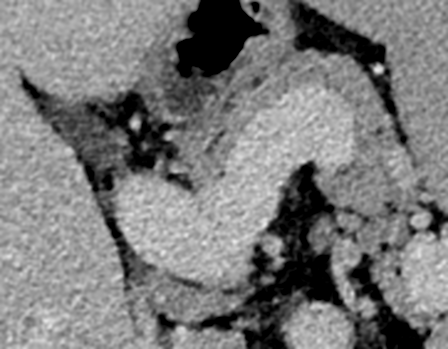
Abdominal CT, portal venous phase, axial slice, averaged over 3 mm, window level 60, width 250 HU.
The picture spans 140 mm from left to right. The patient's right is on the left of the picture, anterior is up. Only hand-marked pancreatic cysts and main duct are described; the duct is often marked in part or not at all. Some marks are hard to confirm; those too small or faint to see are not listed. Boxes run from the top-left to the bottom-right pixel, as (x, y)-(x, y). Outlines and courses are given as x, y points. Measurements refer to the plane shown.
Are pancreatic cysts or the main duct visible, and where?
This slice does not pass through a cyst. The main pancreatic duct runs in this plane for about 10 mm, about 3 mm wide. Course of the main duct: (208, 151) (220, 136).